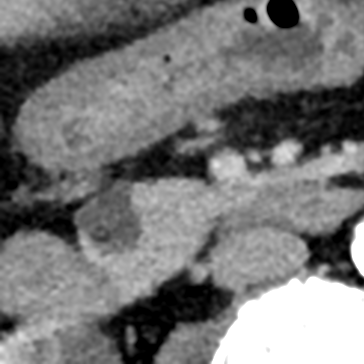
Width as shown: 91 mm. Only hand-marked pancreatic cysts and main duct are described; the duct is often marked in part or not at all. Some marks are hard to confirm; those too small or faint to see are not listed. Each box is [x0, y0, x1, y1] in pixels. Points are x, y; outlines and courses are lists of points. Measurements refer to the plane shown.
Abdominal CT, portal venous phase, axial image, averaged over 3 mm, soft-tissue window.
Findings: This slice shows a cystic lesion in the pancreas, about 18 x 16 mm. Its attenuation is about 15 HU. Cyst: [79, 184, 140, 252].
Conclusion: Pancreatic cystic lesion, up to 18 mm.